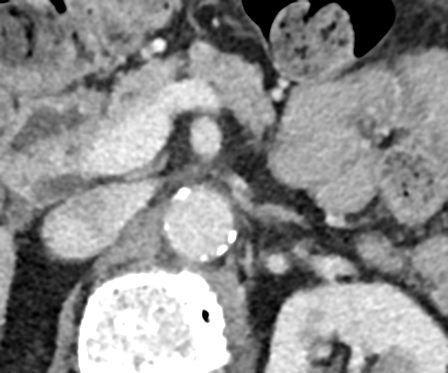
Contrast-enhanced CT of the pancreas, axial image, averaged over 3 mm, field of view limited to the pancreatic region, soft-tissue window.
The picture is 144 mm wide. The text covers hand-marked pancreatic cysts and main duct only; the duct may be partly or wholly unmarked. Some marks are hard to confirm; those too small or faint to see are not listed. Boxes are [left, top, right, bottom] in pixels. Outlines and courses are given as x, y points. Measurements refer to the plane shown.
The main pancreatic duct is cut across, about 3 mm in caliber. Position of the main duct: (128, 95).